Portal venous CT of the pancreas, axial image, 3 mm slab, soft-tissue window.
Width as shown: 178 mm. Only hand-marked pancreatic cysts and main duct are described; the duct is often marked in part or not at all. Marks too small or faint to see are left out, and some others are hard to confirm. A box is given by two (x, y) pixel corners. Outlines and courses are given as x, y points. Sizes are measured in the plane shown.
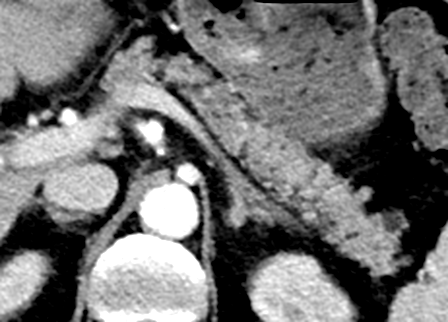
FINDINGS: Pancreatic cyst, about 9 by 8 mm in this plane. Its attenuation is about -5 HU. Cyst at (382, 211)-(401, 232).
Summary: Cyst in the pancreas.